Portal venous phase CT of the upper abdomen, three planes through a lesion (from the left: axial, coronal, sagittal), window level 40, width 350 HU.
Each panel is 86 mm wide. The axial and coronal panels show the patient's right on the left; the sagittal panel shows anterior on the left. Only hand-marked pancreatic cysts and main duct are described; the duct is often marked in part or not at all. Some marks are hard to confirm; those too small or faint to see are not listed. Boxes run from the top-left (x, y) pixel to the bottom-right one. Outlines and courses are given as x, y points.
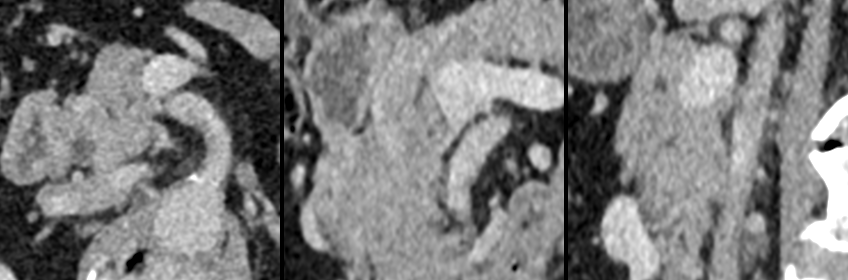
Findings: The three planes cross in a pancreatic cystic lesion. Here it spans about 3 mm from side to side, 4 mm from front to back and 5 mm from top to bottom. The main pancreatic duct is visible on the coronal and sagittal panels, about 4 mm wide. Cyst on the axial panel: (131, 100). Position of the cyst on the coronal panel: (430, 132). Position of the cyst on the sagittal panel: (664, 134) to (677, 148).
IMPRESSION: 5 mm cystic lesion in the pancreas.